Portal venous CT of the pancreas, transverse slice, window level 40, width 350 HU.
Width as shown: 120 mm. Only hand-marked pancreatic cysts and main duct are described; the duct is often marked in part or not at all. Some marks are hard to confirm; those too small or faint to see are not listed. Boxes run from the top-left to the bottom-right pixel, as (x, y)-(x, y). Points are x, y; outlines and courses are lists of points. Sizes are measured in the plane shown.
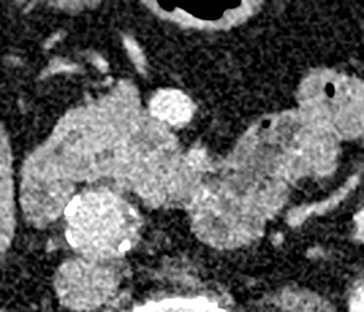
{"cysts": "This slice shows two cystic lesions in the pancreas. They are listed from left to right on the picture. The first measures about 4 mm. The second is about 5 mm.", "measurements": "The first lies about 11 mm from the main duct. The distance from the second to the main pancreatic duct is about 8 mm.", "main duct": "The main duct crosses this plane, about 3 mm in caliber.", "position": "Position of the first cyst: (58, 150). Second cyst: (66, 129)-(80, 142). Main duct at (106, 153).", "impression": "Two pancreatic cysts in this view. Main duct up to about 3 mm wide where seen."}